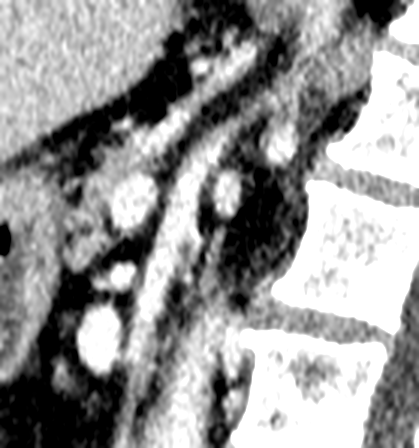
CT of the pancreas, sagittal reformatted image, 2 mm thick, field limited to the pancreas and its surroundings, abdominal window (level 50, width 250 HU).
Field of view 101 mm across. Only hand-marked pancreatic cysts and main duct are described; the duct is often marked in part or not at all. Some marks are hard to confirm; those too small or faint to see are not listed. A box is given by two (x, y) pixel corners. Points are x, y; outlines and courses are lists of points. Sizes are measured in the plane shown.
On this image: This plane shows a cystic lesion in the pancreas, about 4 mm. Cyst at (83, 230).
Conclusion: Cystic lesion in the pancreas.